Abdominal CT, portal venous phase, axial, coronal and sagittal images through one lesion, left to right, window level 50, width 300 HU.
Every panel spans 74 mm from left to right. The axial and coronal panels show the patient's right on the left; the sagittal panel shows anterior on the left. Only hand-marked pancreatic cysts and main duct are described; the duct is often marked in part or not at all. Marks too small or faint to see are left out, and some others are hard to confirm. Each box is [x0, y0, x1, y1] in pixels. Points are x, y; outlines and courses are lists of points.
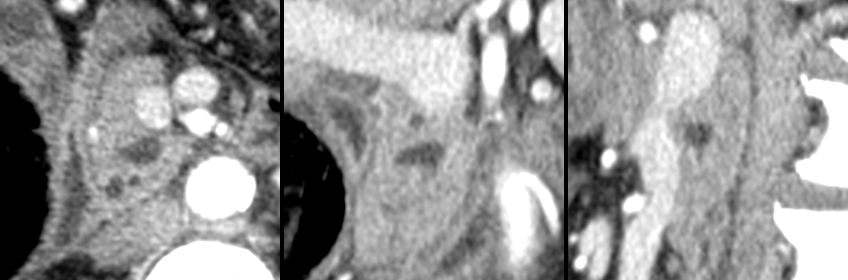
FINDINGS: Pancreatic cystic lesion, seen in three planes. Dimensions on these planes: 12 (transverse) x 7 (AP) x 9 (craniocaudal) mm. The main duct can be seen on the axial and coronal panels, about 3 mm wide. The edge of the cyst on the axial panel runs through 142,138 155,138 158,141 159,150 153,160 138,165 117,153 119,148 135,144. The edge of the cyst on the coronal panel runs through 431,138 443,145 443,151 437,159 434,169 424,172 416,165 405,170 399,167 397,159 403,150. Outline of the cyst on the sagittal panel: 697,120 706,120 712,126 707,145 700,154 686,137 687,126.
Impression: 12 mm cystic lesion in the pancreas.